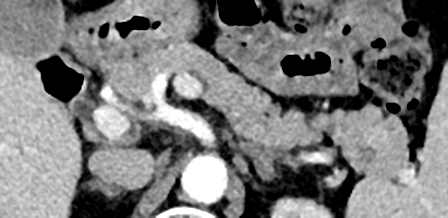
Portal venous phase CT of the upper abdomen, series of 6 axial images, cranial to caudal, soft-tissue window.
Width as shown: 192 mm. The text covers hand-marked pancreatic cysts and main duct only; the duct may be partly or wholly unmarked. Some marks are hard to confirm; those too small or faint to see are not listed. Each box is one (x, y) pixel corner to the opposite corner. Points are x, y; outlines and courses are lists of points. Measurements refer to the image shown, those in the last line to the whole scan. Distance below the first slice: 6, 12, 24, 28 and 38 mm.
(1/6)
This slice does not pass through a cyst. The main duct can be followed for about 6 mm on this slice, about 2 mm in diameter. The main duct runs through 261,120 266,124.
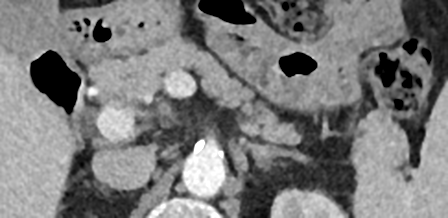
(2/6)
This slice does not pass through a cyst. The main duct crosses this plane, about 3 mm in diameter. Main duct: (129, 75).
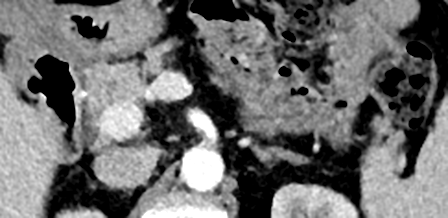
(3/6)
This slice does not pass through a cyst. The main duct crosses this plane, about 3 mm in caliber. Main duct: (114, 83).
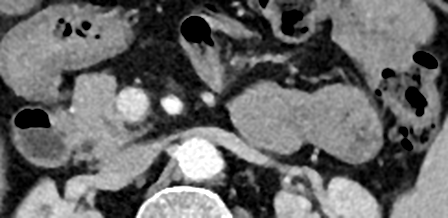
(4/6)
This slice does not pass through a cyst. The main pancreatic duct is cut across, about 3 mm in caliber. Main duct at (106, 121).
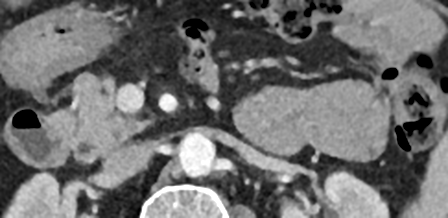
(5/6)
The main duct crosses this plane, about 3 mm in diameter. Main duct: (115, 134).
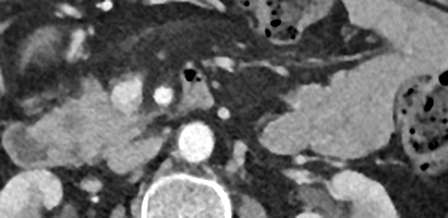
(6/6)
Pancreatic cyst, about 11 x 8 mm in this plane. The main pancreatic duct is cut across, about 2 mm in caliber. Position of the cyst: (58, 114) to (81, 131). Main duct at (104, 146).
Summary: One cyst in the pancreas, 15 mm. Main pancreatic duct up to about 3 mm.